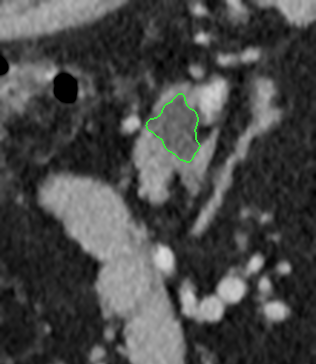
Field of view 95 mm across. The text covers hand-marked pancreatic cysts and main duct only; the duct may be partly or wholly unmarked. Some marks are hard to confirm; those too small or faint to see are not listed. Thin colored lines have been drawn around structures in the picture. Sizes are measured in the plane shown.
Portal venous CT of the pancreas, sagittal reformatted image, averaged over 3 mm, field of view limited to the pancreatic region, window level 40, width 350 HU.
{"outlines": "The green outline marks a pancreatic cyst.", "cysts": "There is a pancreatic cystic lesion, measuring about 2.0 x 1.5 cm on this plane.", "measurements": "It measures about 0 HU.", "impression": "Pancreatic cystic lesion."}